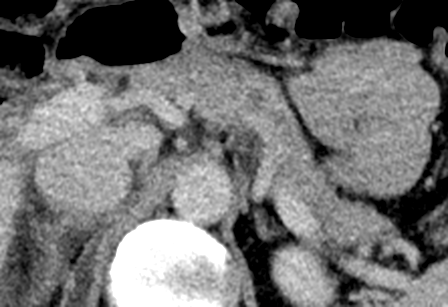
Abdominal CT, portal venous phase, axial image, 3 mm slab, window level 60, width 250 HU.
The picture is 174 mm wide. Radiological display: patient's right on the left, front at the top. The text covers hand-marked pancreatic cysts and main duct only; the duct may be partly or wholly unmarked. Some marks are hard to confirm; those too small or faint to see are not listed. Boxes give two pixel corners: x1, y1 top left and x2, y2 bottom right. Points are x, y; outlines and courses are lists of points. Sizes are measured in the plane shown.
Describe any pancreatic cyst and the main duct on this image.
A cystic lesion is seen in the pancreas; it measures about 8 x 6 mm here. Position of the cyst: x1=248 y1=89 x2=264 y2=108.